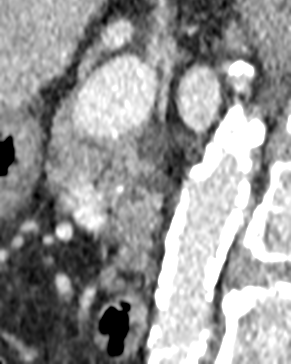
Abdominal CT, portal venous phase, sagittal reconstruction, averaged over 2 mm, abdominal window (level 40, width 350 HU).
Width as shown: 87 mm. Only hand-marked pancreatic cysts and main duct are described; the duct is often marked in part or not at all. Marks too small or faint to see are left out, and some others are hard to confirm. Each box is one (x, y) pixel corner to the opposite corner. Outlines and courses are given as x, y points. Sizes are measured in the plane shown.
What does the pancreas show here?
A cyst is seen in the pancreas; it measures about 14 by 7 mm here. The main duct can be followed for about 9 mm on this plane, about 3 mm in diameter. Position of the cyst: (128, 171) to (173, 202). The main duct runs through 75,136 92,146.